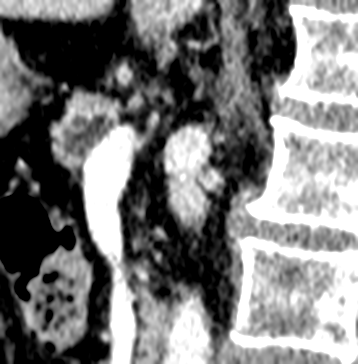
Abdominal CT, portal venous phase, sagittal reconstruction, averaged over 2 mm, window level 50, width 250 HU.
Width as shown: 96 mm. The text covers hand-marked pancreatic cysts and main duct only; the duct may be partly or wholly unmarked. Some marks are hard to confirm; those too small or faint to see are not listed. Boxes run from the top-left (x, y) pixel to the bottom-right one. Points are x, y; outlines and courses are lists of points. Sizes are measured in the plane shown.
Findings: A cystic lesion is seen in the pancreas; it measures about 14 by 8 mm here. Its attenuation is about 10 HU. It comes within 1 mm of the main duct here. The main pancreatic duct is cut across, about 2 mm in diameter. Outline of the cyst: 99,115 104,116 111,123 112,128 82,154 67,151 64,147 66,132 73,130 77,124 88,122. Main duct: (78, 119).
Impression: Pancreatic cystic lesion, up to 14 mm. Main duct up to about 2 mm wide where seen.